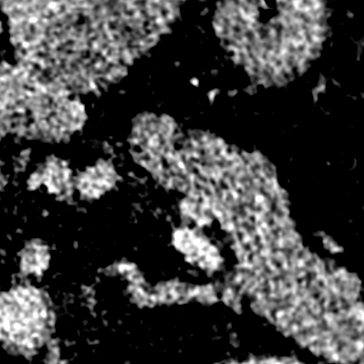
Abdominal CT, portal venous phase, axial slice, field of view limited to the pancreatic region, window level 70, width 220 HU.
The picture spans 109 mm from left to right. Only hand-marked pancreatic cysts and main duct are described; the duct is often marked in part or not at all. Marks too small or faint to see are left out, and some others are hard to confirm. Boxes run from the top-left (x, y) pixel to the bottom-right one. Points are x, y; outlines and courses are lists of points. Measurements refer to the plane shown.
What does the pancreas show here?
This slice shows a cyst in the pancreas, about 8 by 7 mm. It measures about 0 HU. Cyst at (175, 126) to (196, 147).